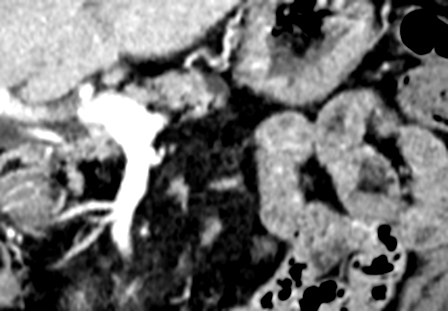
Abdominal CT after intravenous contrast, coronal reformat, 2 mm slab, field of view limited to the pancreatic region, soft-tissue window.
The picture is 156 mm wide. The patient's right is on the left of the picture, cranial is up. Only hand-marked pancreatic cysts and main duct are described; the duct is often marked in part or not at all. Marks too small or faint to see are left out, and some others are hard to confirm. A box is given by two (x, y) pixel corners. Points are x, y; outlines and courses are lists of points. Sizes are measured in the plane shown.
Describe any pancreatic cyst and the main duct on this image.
This plane shows a cyst in the pancreas, about 9 x 6 mm. It measures about 10 HU. Outline of the cyst: (206, 76) (220, 77) (225, 85) (225, 90) (218, 94) (209, 91) (206, 87) (204, 79).